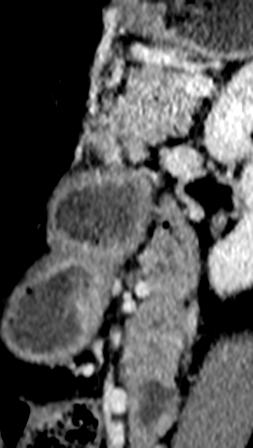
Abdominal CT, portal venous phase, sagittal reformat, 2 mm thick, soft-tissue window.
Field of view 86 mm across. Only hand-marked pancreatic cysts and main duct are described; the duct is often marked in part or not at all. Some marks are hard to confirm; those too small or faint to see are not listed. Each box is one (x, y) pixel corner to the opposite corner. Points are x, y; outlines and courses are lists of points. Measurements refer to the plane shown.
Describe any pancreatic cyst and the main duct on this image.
This plane does not pass through a cyst. The main duct crosses this plane, about 3 mm wide. Main duct at (157, 101).